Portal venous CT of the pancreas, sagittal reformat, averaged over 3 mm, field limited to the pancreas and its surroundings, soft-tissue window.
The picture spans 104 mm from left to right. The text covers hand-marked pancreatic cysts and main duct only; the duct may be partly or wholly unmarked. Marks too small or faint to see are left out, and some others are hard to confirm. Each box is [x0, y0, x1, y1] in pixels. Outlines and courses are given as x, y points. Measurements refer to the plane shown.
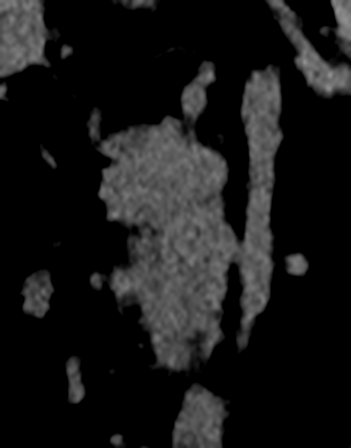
Pancreatic cyst, about 10 by 6 mm in this plane. Outline of the cyst: 134,128 146,132 140,139 144,146 141,149 133,149 130,153 126,153 122,151 119,146 121,143 128,142 132,139 132,129.